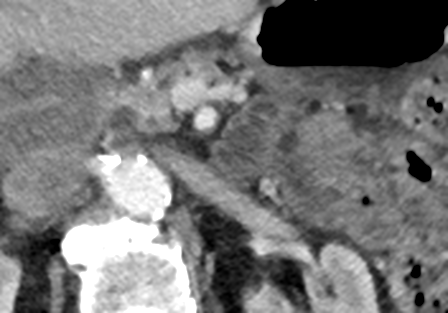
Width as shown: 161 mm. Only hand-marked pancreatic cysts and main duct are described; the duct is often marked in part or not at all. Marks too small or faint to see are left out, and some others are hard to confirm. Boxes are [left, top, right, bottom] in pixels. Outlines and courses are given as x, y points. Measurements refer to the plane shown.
Contrast-enhanced CT of the pancreas, transverse slice, 3 mm thick, window level 50, width 250 HU.
{"cysts": "This slice does not pass through a cyst.", "main duct": "The main pancreatic duct is cut across, about 4 mm in caliber.", "position": "Main duct at (163, 84).", "impression": "Main duct up to about 4 mm wide where seen."}